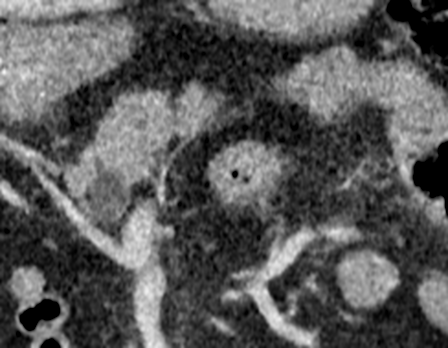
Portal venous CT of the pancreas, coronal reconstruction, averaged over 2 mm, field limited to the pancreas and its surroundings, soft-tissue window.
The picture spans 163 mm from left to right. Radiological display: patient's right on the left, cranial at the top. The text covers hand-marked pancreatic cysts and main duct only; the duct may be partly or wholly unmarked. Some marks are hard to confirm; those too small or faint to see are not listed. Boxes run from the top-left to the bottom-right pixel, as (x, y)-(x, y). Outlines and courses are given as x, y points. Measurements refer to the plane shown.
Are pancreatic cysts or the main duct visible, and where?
Two pancreatic cysts are seen on this plane. From left to right on the picture: The first measures about 23 x 15 mm. The second is about 5 mm. The first measures about 10 HU. First cyst: (85, 159)-(127, 220). Second cyst: (138, 116)-(147, 128).